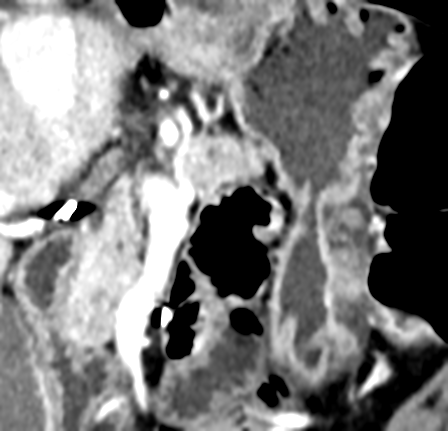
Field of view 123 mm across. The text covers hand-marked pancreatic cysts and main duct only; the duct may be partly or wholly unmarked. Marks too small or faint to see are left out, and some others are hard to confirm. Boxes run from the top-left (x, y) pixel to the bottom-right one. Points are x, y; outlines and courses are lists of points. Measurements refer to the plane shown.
Portal venous CT of the pancreas, coronal reformatted image, averaged over 2 mm, window level 60, width 250 HU.
Findings: This plane does not pass through a cyst. The main pancreatic duct meets this plane in two places, about 2 mm in diameter. First duct segment: (120, 246). Position of the second duct segment: (211, 153).
Summary: Main pancreatic duct up to about 2 mm in this view.